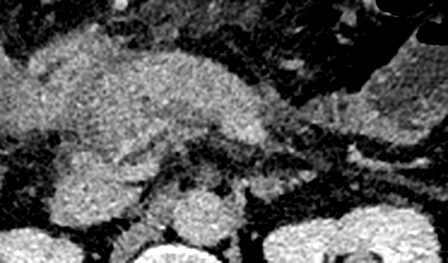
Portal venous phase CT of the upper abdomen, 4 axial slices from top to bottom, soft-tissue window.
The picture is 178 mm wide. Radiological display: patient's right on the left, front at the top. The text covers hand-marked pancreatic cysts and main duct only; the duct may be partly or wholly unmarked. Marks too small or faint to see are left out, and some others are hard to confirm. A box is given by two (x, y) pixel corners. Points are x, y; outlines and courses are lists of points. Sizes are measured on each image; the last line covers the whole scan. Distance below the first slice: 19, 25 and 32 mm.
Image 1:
Pancreatic cystic lesion, about 4 mm in this plane. Cyst at (145, 99).
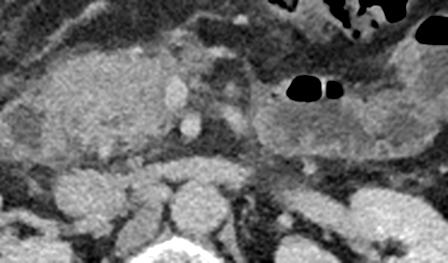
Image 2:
There is a pancreatic cystic lesion, measuring about 12 x 4 mm on this slice. Cyst: (100, 115)-(129, 126).
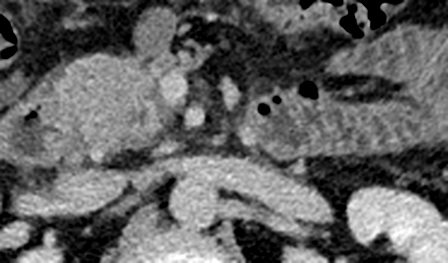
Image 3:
Pancreatic cystic lesion, about 7 x 5 mm in this plane. Position of the cyst: (131, 113)-(145, 124).
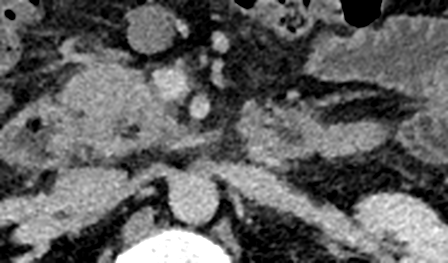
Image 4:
Pancreatic cystic lesion, about 8 x 5 mm in this plane. Cyst: (121, 125)-(139, 137).
Summary: Four pancreatic cysts; the largest measures up to 17 mm.